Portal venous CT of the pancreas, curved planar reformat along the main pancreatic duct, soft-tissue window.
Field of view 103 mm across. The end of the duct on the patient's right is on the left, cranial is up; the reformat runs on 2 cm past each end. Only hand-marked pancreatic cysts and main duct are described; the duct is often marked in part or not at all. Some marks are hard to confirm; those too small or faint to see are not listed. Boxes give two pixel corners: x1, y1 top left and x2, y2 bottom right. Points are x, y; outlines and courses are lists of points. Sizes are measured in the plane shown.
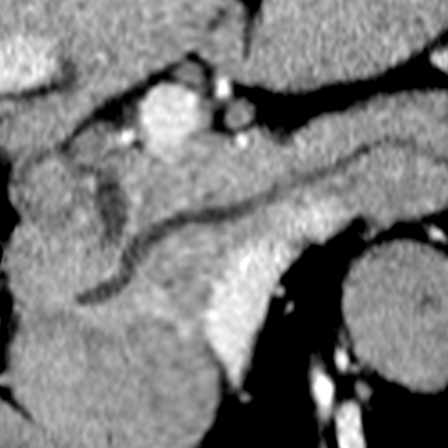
Description: The longest visible stretch of the main duct spans about 65 mm, with two further segments on this reformat; it is 2 to 4 mm in diameter. The first duct segment runs through 82,297 125,274 169,225 217,215 273,192 318,174. The second duct segment runs through 340,164 362,150. The third duct segment runs through 389,140 413,145.
Conclusion: Main pancreatic duct up to about 4 mm in this view.